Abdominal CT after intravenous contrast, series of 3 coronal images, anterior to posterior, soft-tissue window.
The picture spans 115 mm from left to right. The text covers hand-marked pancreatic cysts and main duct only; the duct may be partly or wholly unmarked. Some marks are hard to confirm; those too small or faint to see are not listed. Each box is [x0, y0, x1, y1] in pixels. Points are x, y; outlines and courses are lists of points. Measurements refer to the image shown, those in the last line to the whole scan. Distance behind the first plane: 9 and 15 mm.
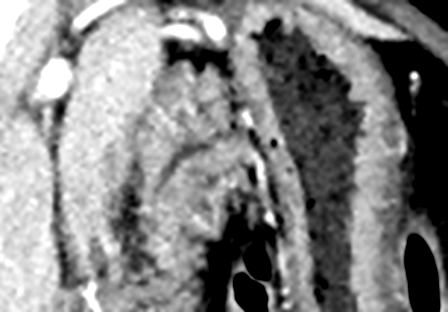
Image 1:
No pancreatic cyst is seen on this plane. The main pancreatic duct runs in this plane for about 25 mm, about 3 mm in caliber. Course of the main duct: 158,188 184,152 219,135.
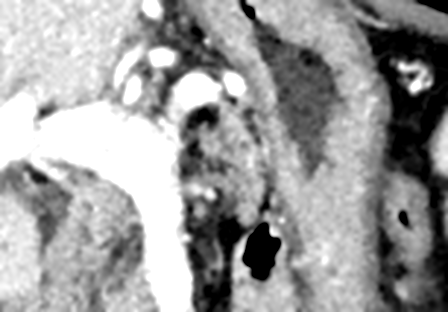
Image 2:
Pancreatic cystic lesion, about 5 mm in this plane. The main pancreatic duct is cut across, about 2 mm in diameter. Cyst: (229, 203). Position of the main duct: (243, 145).
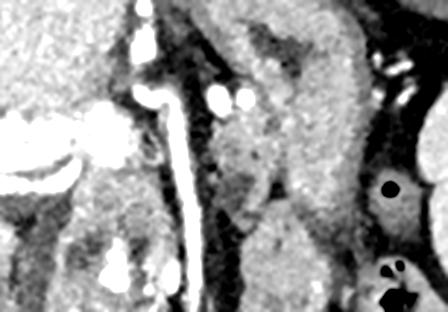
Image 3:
This plane shows a cystic lesion in the pancreas, about 11 by 8 mm. The main duct crosses this plane, about 2 mm in diameter. Cyst at [217, 172, 254, 210]. Main duct: (255, 155).
Impression: One cystic lesion in the pancreas, 15 mm. Main pancreatic duct up to about 3 mm.